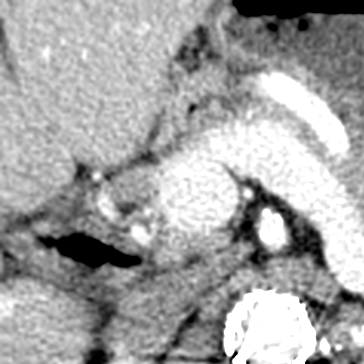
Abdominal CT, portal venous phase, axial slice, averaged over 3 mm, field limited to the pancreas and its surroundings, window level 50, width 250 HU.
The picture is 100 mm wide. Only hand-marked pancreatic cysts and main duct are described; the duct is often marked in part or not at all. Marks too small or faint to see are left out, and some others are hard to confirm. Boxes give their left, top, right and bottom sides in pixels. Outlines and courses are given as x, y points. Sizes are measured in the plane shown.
- Cysts: A cystic lesion is seen in the pancreas; it measures about 14 by 8 mm here.
- Position: The edge of the cyst runs through (231, 62) (246, 71) (238, 81) (236, 87) (249, 96) (235, 112) (225, 109) (220, 104) (222, 97) (227, 95) (233, 88) (232, 84) (226, 82) (224, 78) (227, 65).
- Impression: Pancreatic cystic lesion.